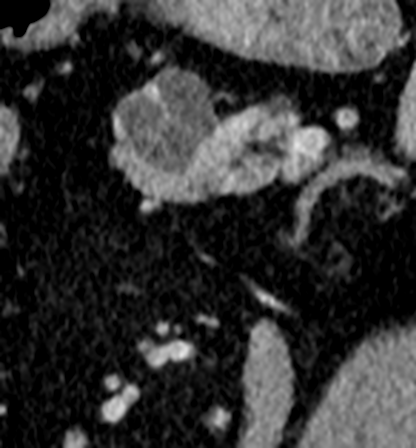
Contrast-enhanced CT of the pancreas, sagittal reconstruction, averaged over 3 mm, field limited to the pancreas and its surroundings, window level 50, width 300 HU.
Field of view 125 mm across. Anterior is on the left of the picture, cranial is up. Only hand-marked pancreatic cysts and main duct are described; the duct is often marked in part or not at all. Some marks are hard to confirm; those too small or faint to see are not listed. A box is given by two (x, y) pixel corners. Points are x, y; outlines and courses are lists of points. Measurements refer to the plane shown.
Findings: There is a pancreatic cystic lesion, measuring about 32 x 28 mm on this plane. Its attenuation is about 15 HU. Cyst at (119, 68)-(214, 174).
IMPRESSION: Pancreatic cystic lesion.